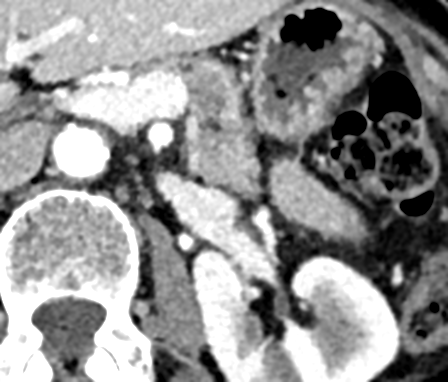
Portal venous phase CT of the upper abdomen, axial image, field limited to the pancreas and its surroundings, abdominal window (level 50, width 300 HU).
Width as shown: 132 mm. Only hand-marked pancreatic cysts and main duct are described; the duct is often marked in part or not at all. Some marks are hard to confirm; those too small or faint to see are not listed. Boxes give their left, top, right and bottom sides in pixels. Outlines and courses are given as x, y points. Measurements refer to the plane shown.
FINDINGS: The main duct crosses this plane, about 2 mm wide. Main duct at (188, 67).
Summary: Main pancreatic duct up to about 2 mm in this view.